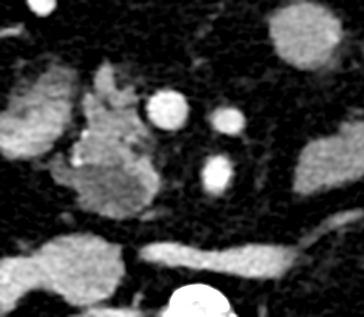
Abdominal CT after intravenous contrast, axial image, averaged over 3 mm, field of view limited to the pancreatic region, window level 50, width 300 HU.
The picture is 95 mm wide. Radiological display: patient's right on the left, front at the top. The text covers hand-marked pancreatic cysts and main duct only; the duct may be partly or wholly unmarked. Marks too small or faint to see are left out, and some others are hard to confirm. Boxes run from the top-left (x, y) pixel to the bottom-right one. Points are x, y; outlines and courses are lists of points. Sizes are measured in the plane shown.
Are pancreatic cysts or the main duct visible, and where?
There is a pancreatic cystic lesion, measuring about 18 by 12 mm on this slice. It measures about 15 HU. Position of the cyst: (80, 162) to (143, 211).